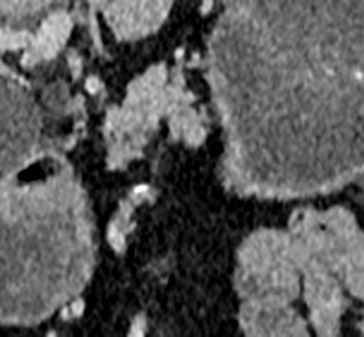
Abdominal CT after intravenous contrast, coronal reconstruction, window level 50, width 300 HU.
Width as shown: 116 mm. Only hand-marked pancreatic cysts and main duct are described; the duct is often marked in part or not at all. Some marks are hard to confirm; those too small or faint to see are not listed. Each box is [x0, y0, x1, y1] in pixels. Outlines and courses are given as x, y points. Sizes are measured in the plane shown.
{"cysts": "A cyst is seen in the pancreas; it measures about 6 x 3 mm here.", "position": "Position of the cyst: [122, 132, 132, 146].", "impression": "6 mm cyst in the pancreas."}